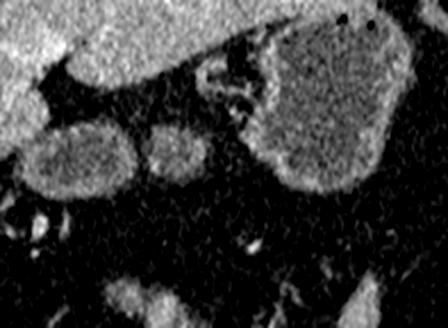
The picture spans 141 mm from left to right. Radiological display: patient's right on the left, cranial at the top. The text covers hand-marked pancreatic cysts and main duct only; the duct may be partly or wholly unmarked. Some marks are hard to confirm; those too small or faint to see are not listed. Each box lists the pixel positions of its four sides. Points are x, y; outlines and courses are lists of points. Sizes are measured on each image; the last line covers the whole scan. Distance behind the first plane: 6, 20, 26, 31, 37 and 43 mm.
Portal venous CT of the pancreas, 7 coronal reformats from front to back, soft-tissue window.
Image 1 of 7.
Pancreatic cyst, about 13 by 10 mm in this plane. Outline of the cyst: (185, 138) (190, 138) (186, 139) (187, 147) (191, 153) (189, 164) (179, 171) (169, 171) (160, 167) (157, 158) (162, 147) (164, 145) (171, 145) (176, 139).
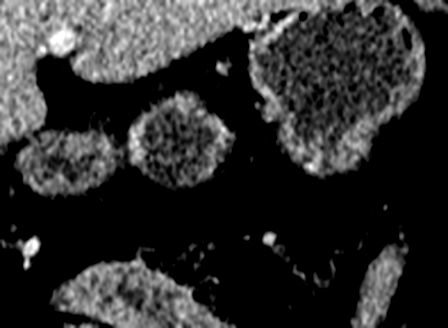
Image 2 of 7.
This plane shows a cyst in the pancreas, about 2.9 x 2.4 cm. Its attenuation is about 5 HU. The edge of the cyst runs through (155, 105) (188, 113) (196, 120) (207, 124) (215, 131) (213, 144) (208, 146) (205, 150) (206, 166) (193, 186) (173, 188) (159, 184) (154, 181) (152, 173) (143, 163) (145, 150) (140, 138) (151, 119) (152, 106).
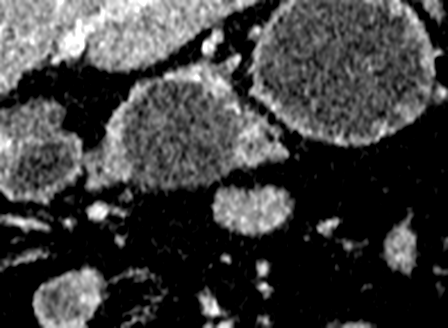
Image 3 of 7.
There is a pancreatic cyst, measuring about 38 x 35 mm on this plane. The edge of the cyst runs through (155, 80) (182, 80) (194, 83) (216, 97) (225, 100) (237, 117) (239, 122) (239, 133) (234, 146) (234, 152) (230, 159) (223, 164) (221, 169) (212, 179) (203, 181) (194, 187) (168, 187) (153, 178) (144, 177) (138, 174) (127, 161) (122, 149) (124, 112) (135, 99) (142, 95) (151, 86).
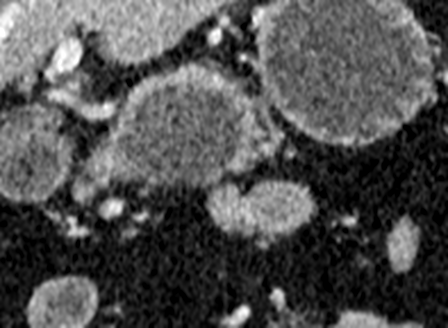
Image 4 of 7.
There is a pancreatic cyst, measuring about 41 by 31 mm on this plane. Its attenuation is about 5 HU. Outline of the cyst: (169, 85) (174, 85) (181, 90) (190, 86) (214, 89) (231, 99) (242, 112) (241, 129) (243, 135) (234, 156) (224, 167) (215, 169) (204, 180) (168, 181) (161, 180) (150, 174) (139, 173) (132, 160) (118, 147) (119, 140) (128, 129) (127, 122) (132, 115) (135, 104) (149, 97) (154, 90).
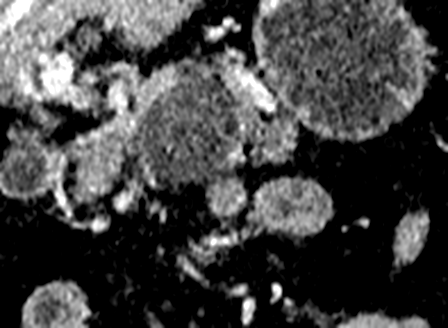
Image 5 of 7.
There is a pancreatic cyst, measuring about 39 by 30 mm on this plane. Its attenuation is about 15 HU. Outline of the cyst: (182, 77) (207, 80) (217, 86) (224, 87) (237, 100) (236, 118) (238, 126) (236, 135) (233, 138) (232, 150) (225, 159) (194, 177) (176, 179) (151, 170) (145, 157) (127, 154) (121, 144) (136, 130) (145, 114) (145, 106) (166, 92).
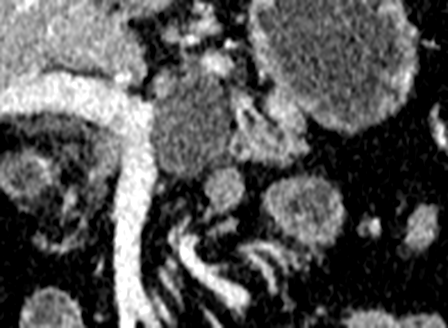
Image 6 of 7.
There is a pancreatic cyst, measuring about 30 by 24 mm on this plane. Its attenuation is about 15 HU. The edge of the cyst runs through (178, 83) (204, 83) (219, 86) (221, 87) (220, 96) (227, 103) (225, 126) (228, 134) (218, 139) (219, 151) (211, 157) (208, 164) (185, 171) (178, 167) (169, 166) (156, 154) (156, 144) (151, 134) (157, 116) (156, 105) (165, 100) (173, 86).
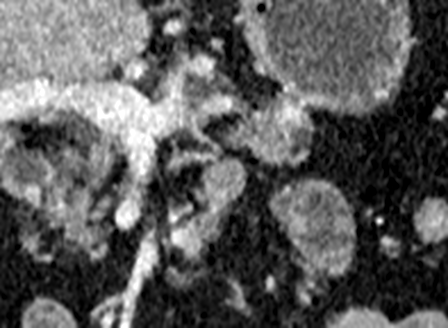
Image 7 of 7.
One pancreatic cyst appears as two separate parts on this plane. They are listed from left to right on the picture. The first is about 4 mm. The second is about 3 mm. First part: (185, 131). Second part at (193, 107).
IMPRESSION: One cyst in the pancreas, 52 mm.